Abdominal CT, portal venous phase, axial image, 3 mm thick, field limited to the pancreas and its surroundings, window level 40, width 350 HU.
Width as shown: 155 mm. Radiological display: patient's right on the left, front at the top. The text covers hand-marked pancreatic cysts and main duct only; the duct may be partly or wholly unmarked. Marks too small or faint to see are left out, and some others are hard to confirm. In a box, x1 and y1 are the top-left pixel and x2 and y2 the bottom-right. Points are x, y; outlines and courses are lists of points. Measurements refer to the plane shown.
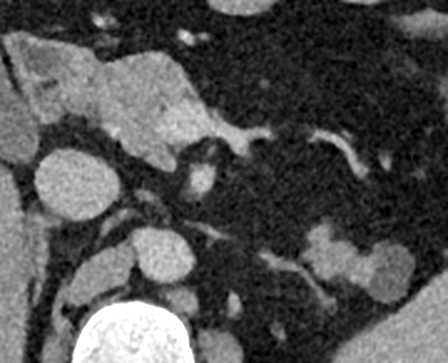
A cyst is seen in the pancreas; it measures about 2.0 x 1.3 cm here. It measures about 5 HU. The edge of the cyst runs through 384,248 389,250 399,248 413,260 413,267 406,279 403,293 387,302 373,297 369,292 370,280 375,270 382,262 381,254.